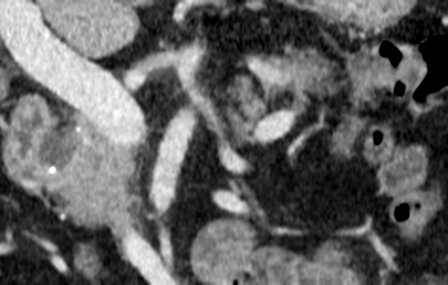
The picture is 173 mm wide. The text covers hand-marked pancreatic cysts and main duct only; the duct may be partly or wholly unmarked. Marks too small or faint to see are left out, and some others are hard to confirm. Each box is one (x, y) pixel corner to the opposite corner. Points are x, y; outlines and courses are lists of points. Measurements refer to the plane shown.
Abdominal CT, portal venous phase, coronal reformatted image, 2 mm slab, field limited to the pancreas and its surroundings, abdominal window (level 40, width 350 HU).
{"cysts": "This plane does not pass through a cyst.", "main duct": "The main pancreatic duct is cut across, about 3 mm in diameter.", "position": "Position of the main duct: (97, 159).", "impression": "Main pancreatic duct up to about 3 mm in this view."}